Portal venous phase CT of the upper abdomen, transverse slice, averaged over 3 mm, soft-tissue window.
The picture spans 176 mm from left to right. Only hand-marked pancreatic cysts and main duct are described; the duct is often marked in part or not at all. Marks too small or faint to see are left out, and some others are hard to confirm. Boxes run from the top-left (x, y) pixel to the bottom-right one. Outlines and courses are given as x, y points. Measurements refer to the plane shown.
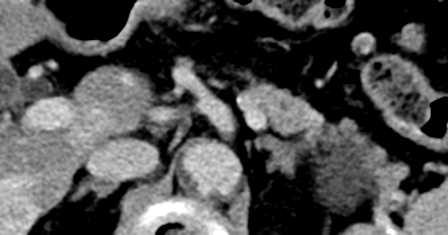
No pancreatic cyst is seen on this slice. The main pancreatic duct is cut across, about 2 mm in diameter. Position of the main duct: (283, 106).